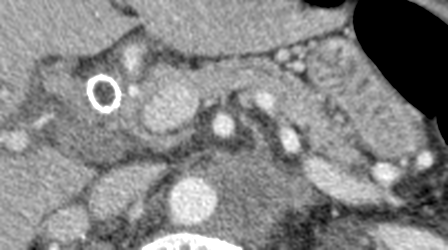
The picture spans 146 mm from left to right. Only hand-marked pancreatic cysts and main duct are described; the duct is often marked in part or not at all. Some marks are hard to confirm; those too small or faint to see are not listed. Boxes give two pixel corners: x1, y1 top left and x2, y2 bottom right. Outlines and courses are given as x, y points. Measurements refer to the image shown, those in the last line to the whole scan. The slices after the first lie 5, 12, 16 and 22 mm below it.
Contrast-enhanced CT of the pancreas, 5 axial slices from top to bottom, soft-tissue window.
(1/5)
The main duct is cut in two separate segments on this slice, about 2 mm wide. The first duct segment runs through 248,67 266,72. Position of the second duct segment: (280, 78).
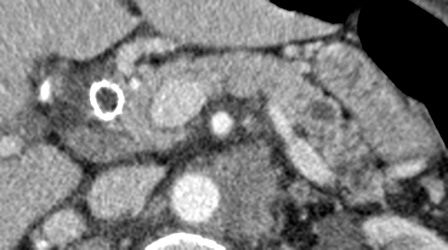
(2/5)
There are two pancreatic cystic lesions in view. From left to right on the picture: The first measures about 9 x 6 mm. The second is about 12 x 7 mm. The attenuation of the first is about 15 HU; the surrounding tissue measures about 70 HU. First cyst at x1=310 y1=101 x2=333 y2=121. The edge of the second cyst runs through 363,156 368,157 369,164 362,174 360,185 353,184 348,174 339,175 334,170 341,163 345,163 349,166 357,166.
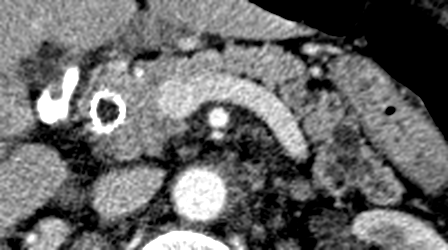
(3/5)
A cystic lesion is seen in the pancreas; it measures about 2.9 x 1.5 cm here. The main pancreatic duct is cut across, about 2 mm in caliber. Outline of the cyst: 338,124 347,125 356,131 359,136 360,157 370,163 371,172 386,184 390,192 389,194 374,194 370,189 367,177 346,180 339,187 333,185 332,179 325,174 325,170 327,165 336,159 329,150 333,144 332,132. Main duct at (153, 80).
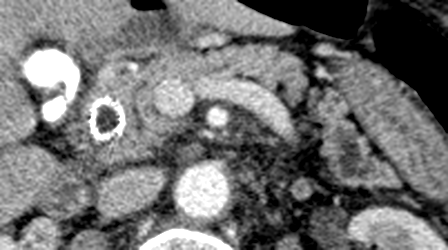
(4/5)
A cystic lesion is seen in the pancreas; it measures about 15 by 9 mm here. It measures about 5 HU, against about 55 HU in the tissue around it. The main pancreatic duct meets this plane in two places, about 3 mm wide. Position of the cyst: x1=338 y1=135 x2=373 y2=176. Position of the first duct segment: (144, 83). The second duct segment runs through 133,104 139,127.
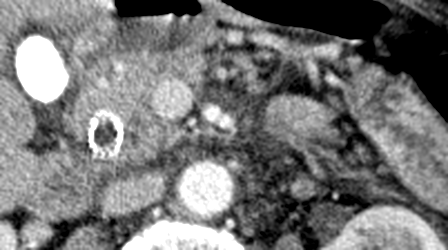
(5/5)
The main pancreatic duct is cut across, about 3 mm in caliber. Position of the main duct: (134, 137).
Conclusion: Two cystic lesions of the pancreas, the largest 30 mm. Main pancreatic duct up to about 3 mm.